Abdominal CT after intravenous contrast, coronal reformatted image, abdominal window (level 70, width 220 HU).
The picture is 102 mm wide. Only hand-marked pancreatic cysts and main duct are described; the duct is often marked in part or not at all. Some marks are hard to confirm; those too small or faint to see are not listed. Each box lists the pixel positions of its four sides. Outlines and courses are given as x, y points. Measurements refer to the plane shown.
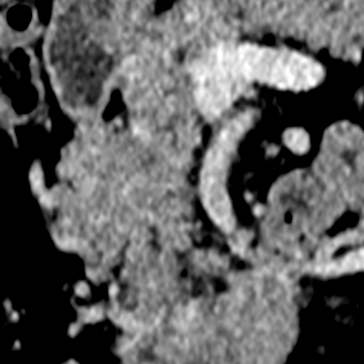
Findings: This plane shows a cystic lesion in the pancreas, about 5 mm. The main duct is cut in three separate segments on this plane, 2 to 5 mm in caliber. Position of the cyst: (148, 160). First duct segment: (181, 54). Second duct segment: (236, 11). Third duct segment: (331, 9).
Conclusion: 5 mm cystic lesion in the pancreas. Main duct up to about 5 mm wide where seen.